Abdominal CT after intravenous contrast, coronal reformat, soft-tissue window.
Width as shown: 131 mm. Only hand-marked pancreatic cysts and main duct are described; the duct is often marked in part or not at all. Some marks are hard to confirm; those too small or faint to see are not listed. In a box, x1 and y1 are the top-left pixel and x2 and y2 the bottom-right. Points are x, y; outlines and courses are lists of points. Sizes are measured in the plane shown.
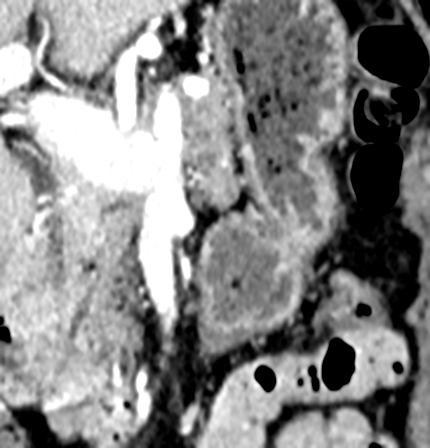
FINDINGS: This plane does not pass through a cyst. The main duct can be followed for about 10 mm on this plane, about 3 mm wide. Course of the main duct: 105,210 122,203.
Summary: Main duct up to about 3 mm wide where seen.